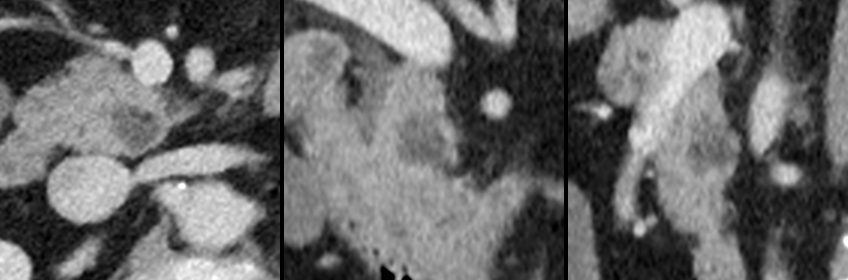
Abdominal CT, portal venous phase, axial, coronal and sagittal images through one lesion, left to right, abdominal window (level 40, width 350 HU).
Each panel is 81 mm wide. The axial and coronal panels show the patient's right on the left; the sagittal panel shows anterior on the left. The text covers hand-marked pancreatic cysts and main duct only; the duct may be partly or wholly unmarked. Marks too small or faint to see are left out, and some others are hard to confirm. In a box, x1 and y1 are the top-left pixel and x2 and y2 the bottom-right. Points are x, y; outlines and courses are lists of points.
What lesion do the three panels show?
All three panels show a cyst in the pancreas. Here it spans about 15 mm from side to side, 14 mm from front to back and 19 mm from top to bottom. Its volume is about 1.7 mL. It measures about 25 HU. The main pancreatic duct is visible on the sagittal panel, about 3 mm in caliber. The edge of the cyst on the axial panel runs through 118,102 134,106 145,112 151,112 158,122 159,131 157,135 152,141 139,150 130,149 112,131 110,112 113,106. The edge of the cyst on the coronal panel runs through 410,113 426,114 437,119 437,128 446,142 444,153 449,159 444,167 433,170 428,167 419,167 407,163 400,158 397,149 398,134 404,128 405,121. Outline of the cyst on the sagittal panel: 701,112 709,115 713,122 729,134 730,144 735,154 726,165 713,167 704,175 698,176 693,172 690,166 688,152 693,134 692,126 696,117.